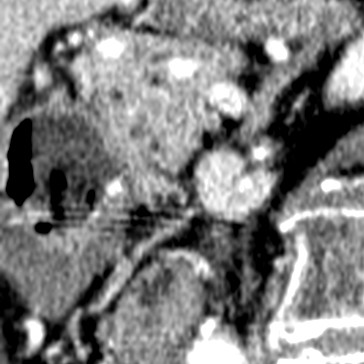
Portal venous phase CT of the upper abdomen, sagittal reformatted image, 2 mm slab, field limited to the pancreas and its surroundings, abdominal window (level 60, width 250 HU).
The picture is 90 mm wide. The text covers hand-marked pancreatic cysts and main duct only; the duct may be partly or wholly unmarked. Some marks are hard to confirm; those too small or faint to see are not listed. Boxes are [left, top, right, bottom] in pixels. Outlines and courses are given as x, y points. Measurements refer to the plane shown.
FINDINGS: The main pancreatic duct is cut across, about 2 mm in diameter. Main duct at (117, 96).
Conclusion: Main duct up to about 2 mm wide where seen.